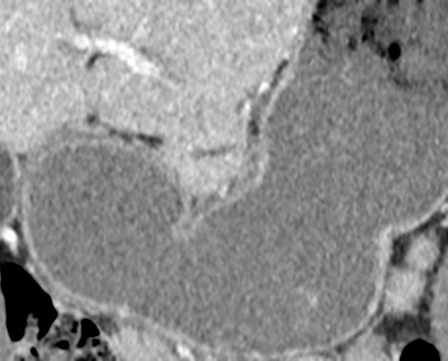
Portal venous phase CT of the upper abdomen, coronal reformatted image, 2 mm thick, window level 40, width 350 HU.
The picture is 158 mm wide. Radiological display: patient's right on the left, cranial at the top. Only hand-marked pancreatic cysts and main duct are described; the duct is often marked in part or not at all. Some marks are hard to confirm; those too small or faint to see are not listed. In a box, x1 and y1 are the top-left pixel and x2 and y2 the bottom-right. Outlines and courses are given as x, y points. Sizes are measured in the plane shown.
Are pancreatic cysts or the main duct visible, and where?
This plane does not pass through a cyst. The main duct can be followed for about 15 mm on this plane, about 3 mm in diameter. Course of the main duct: 195,155 211,152 232,147.